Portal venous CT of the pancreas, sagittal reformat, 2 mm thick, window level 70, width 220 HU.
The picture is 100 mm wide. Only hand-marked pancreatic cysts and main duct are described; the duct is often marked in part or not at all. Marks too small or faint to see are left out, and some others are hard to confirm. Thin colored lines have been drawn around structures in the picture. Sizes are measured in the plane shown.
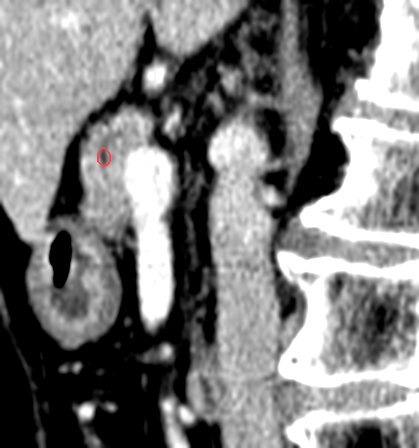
FINDINGS: The red outline marks the main pancreatic duct. The main pancreatic duct is cut across, about 3 mm in diameter.
Conclusion: Main duct up to about 3 mm wide where seen.